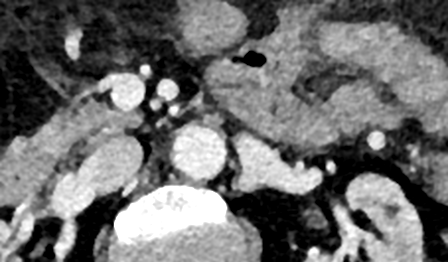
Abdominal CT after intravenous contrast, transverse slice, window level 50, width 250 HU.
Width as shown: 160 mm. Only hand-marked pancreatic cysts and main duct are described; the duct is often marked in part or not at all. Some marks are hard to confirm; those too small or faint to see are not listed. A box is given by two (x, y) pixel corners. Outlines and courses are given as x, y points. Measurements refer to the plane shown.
Findings: This slice does not pass through a cyst. The main duct crosses this plane, about 3 mm in diameter. Main duct at (95, 131).
IMPRESSION: Main duct up to about 3 mm wide where seen.